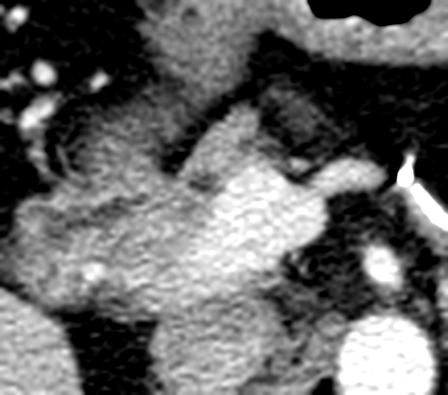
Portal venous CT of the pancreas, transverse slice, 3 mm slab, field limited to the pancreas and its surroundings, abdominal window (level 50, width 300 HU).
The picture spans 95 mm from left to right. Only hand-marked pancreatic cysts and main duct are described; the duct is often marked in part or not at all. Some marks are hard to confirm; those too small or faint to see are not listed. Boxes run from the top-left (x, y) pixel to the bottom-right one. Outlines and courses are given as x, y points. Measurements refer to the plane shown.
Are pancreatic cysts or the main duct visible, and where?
There is a pancreatic cyst, measuring about 7 x 5 mm on this slice. Cyst: (190, 173) to (221, 194).